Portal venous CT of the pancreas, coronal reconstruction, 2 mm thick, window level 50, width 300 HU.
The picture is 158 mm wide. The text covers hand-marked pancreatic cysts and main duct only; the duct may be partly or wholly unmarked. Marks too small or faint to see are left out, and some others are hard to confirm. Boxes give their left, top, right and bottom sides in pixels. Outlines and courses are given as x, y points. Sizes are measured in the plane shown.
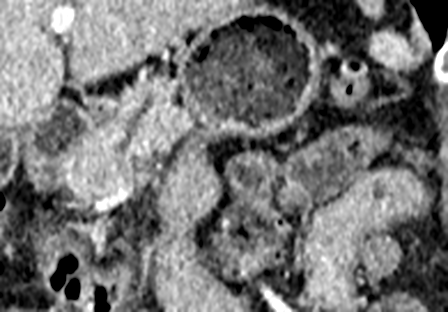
FINDINGS: This plane does not pass through a cyst. The main pancreatic duct runs in this plane for about 20 mm, about 3 mm in diameter. Course of the main duct: (122, 147) (135, 118) (149, 100).
IMPRESSION: Main duct up to about 3 mm wide where seen.